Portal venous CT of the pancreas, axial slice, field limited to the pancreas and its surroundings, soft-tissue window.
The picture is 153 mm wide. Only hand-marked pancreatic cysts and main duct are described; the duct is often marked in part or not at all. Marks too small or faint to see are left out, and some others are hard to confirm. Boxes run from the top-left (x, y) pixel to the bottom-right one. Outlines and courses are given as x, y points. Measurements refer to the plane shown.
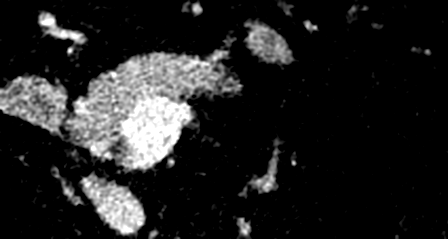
This slice shows a cyst in the pancreas, about 7 by 6 mm. Position of the cyst: (108, 139) to (126, 155).